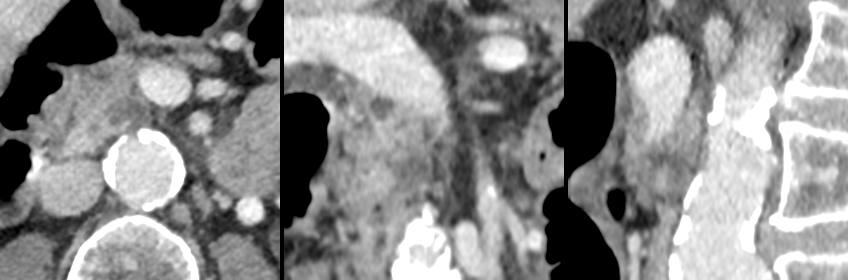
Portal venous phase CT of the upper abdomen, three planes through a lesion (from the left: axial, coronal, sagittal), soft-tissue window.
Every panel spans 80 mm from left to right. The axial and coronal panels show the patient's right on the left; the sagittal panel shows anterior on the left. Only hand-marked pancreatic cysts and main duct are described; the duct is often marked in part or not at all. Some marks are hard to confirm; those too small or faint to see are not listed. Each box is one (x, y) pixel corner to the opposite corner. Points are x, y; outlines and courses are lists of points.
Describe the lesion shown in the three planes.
The three planes cross in a pancreatic cystic lesion. Dimensions on these planes: 10 (transverse) x 7 (AP) x 10 (craniocaudal) mm. One further cystic lesion is also in view. Cyst on the axial panel: (113, 100) to (147, 122). Cyst on the coronal panel: (395, 154) to (427, 189). Position of the cyst on the sagittal panel: (667, 154) to (689, 187).